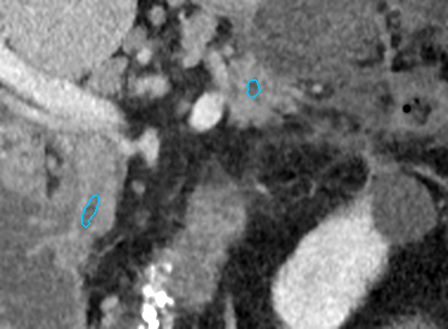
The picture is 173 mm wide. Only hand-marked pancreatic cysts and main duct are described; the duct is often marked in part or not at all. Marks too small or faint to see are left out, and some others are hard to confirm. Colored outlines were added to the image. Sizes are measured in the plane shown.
Abdominal CT after intravenous contrast, coronal reconstruction, 3 mm slab, field of view limited to the pancreatic region, window level 40, width 350 HU.
The blue outline marks the main pancreatic duct. This plane does not pass through a cyst. The main duct is cut in two separate segments on this plane, about 4 mm in caliber.